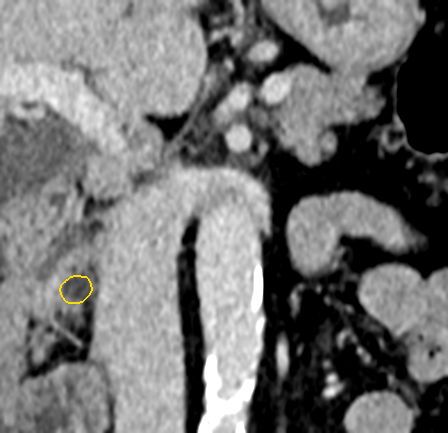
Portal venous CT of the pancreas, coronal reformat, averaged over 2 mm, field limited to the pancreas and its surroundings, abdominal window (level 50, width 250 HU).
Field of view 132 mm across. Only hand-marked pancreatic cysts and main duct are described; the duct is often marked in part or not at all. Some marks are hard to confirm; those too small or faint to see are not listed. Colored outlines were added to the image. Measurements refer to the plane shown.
{"outlines": "The yellow outline marks a pancreatic cyst.", "cysts": "Pancreatic cyst, about 9 x 8 mm in this plane.", "measurements": "It measures about 0 HU, against about 55 HU in the tissue around it.", "impression": "9 mm cyst in the pancreas."}